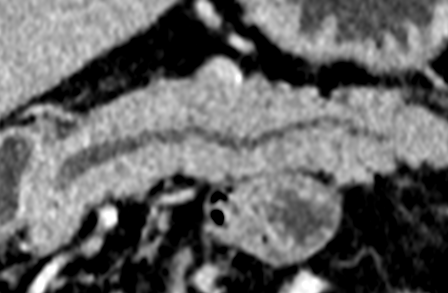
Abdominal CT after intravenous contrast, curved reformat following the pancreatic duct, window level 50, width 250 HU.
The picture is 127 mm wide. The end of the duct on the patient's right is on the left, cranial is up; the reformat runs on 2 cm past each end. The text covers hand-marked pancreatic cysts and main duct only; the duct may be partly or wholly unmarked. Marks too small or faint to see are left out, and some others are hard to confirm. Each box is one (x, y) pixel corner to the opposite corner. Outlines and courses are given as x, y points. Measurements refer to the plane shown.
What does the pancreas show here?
The longest visible stretch of the main duct spans about 80 mm, with two further segments on this reformat; it is 2 to 5 mm in caliber. The first duct segment runs through 70,173 123,146 172,135 231,142 282,132 338,122. Course of the second duct segment: 349,126 365,132. Third duct segment at (379, 138).